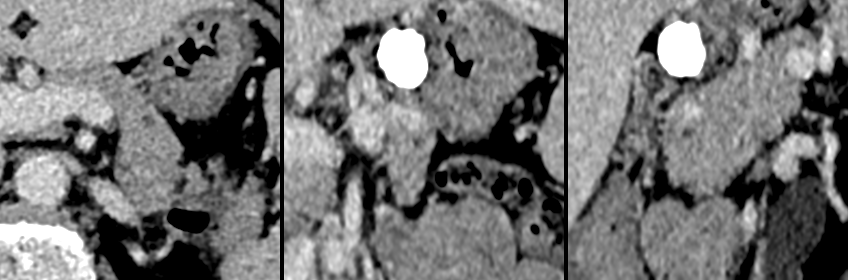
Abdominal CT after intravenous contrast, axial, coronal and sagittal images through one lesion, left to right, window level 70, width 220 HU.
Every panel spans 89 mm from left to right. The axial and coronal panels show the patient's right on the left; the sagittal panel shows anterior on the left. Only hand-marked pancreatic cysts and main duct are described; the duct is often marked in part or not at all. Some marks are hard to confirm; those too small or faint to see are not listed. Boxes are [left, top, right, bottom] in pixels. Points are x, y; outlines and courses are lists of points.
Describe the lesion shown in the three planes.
The three planes cross in a pancreatic cystic lesion. On these planes it measures about 3 mm transverse, 3 mm anteroposterior and 4 mm craniocaudal. Cyst on the axial panel: (146, 119). Cyst on the coronal panel at (417, 141). Cyst on the sagittal panel at (687, 131).